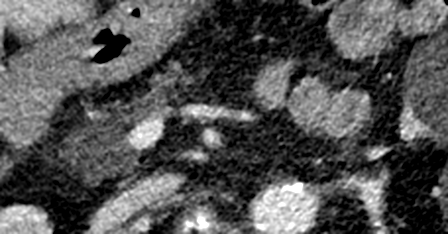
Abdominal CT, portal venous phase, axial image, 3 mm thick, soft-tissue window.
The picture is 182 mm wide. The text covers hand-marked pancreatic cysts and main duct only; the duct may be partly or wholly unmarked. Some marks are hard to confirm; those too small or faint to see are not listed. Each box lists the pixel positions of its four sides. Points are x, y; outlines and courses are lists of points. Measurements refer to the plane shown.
A single pancreatic lesion appears as two separate cystic areas that join on other planes. From left to right on the picture: The first is about 5 mm. The second measures about 28 by 25 mm. First part: (46, 154). Second part at left=75, top=122, right=134, bottom=184.